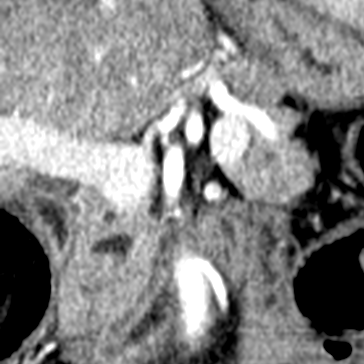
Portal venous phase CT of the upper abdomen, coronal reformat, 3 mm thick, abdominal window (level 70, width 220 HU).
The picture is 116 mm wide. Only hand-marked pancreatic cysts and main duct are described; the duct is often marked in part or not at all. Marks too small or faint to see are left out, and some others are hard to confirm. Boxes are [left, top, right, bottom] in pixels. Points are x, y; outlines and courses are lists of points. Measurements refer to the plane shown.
On this image: There is a pancreatic cystic lesion, measuring about 13 x 9 mm on this plane. It measures about 15 HU, against about 105 HU in the tissue around it. It lies about 4 mm from the main duct. The main duct is cut in two separate segments on this plane, about 3 mm wide. The edge of the cyst runs through 121,231 124,231 131,236 131,242 126,248 123,257 116,259 109,253 101,257 95,255 93,250 99,240. First duct segment: (109, 216). Second duct segment: (269, 157).
IMPRESSION: 13 mm cystic lesion in the pancreas. Main duct up to about 3 mm wide where seen.